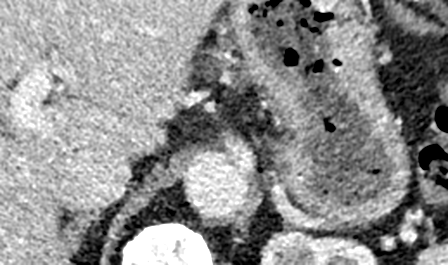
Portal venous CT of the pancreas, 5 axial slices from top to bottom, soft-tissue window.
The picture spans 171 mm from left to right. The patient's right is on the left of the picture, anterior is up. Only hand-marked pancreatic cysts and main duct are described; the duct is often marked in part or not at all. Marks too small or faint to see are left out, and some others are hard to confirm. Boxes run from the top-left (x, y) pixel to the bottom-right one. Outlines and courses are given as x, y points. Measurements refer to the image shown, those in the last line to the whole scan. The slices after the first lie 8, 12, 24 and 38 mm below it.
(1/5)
A cystic lesion is seen in the pancreas; it measures about 1.3 x 1.0 cm here. Cyst at (194, 54) to (222, 81).
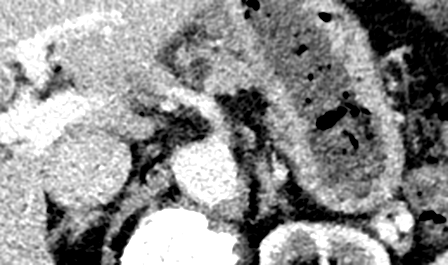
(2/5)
This slice shows a cystic lesion in the pancreas, about 10 x 9 mm. Cyst at (187, 57) to (209, 82).
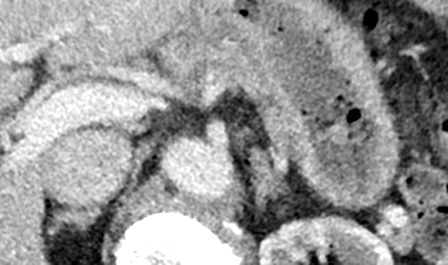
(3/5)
A cystic lesion is seen in the pancreas; it measures about 7 by 4 mm here. Position of the cyst: (193, 62) to (205, 79).
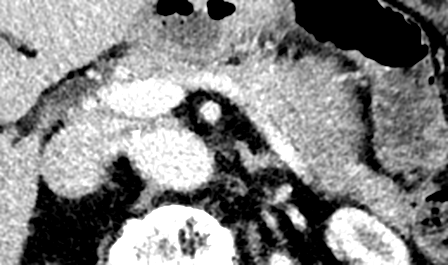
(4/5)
No pancreatic cyst is seen on this slice. The main pancreatic duct meets this plane in two places, about 3 mm in caliber. First duct segment at (292, 109). Position of the second duct segment: (321, 148).
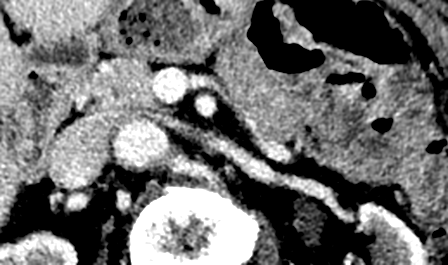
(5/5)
No pancreatic cyst is seen on this slice. The main pancreatic duct is cut across, about 3 mm in diameter. Main duct at (116, 91).
IMPRESSION: Pancreatic cystic lesion, up to 20 mm.